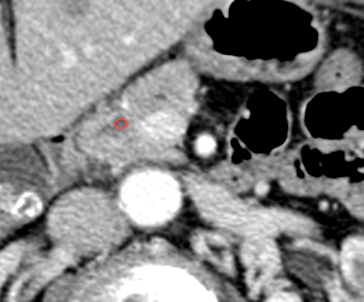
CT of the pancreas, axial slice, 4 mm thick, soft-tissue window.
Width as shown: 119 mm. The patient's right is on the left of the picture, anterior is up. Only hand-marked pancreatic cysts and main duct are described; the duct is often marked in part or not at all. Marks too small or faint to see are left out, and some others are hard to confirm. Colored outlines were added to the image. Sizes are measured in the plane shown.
- Outlines: The red outline marks a pancreatic cyst.
- Cysts: Pancreatic cystic lesion, about 4 mm in this plane.
- Impression: Cystic lesion in the pancreas.